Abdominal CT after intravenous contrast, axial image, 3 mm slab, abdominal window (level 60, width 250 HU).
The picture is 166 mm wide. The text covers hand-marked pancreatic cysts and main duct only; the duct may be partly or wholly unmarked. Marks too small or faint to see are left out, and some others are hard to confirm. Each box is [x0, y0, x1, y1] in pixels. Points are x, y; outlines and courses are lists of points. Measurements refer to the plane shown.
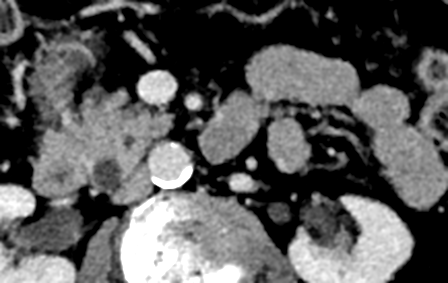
Pancreatic cystic lesion, about 7 x 5 mm in this plane. The main duct crosses this plane, about 4 mm wide. Position of the cyst: [88, 90, 105, 107]. Main duct at (129, 140).